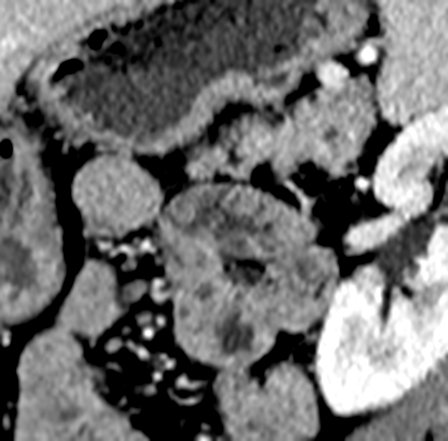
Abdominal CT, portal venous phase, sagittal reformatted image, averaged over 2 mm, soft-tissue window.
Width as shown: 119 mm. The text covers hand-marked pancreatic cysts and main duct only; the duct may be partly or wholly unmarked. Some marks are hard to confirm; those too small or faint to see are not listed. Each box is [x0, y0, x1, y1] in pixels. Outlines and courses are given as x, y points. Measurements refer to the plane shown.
On this image: No pancreatic cyst is seen on this plane. The main duct crosses this plane, about 3 mm wide. Position of the main duct: (330, 135).
IMPRESSION: Main duct up to about 3 mm wide where seen.